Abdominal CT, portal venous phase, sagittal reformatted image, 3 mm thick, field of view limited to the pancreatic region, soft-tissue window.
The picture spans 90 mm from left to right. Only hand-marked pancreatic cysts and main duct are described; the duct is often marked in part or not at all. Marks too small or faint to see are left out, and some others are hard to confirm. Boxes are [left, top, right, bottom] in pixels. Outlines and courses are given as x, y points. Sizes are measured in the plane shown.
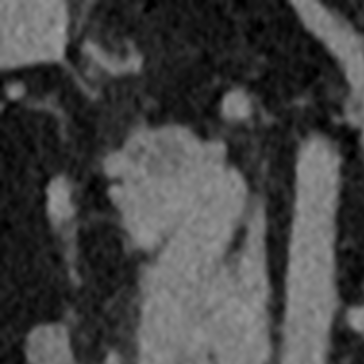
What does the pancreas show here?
There is a pancreatic cyst, measuring about 12 x 8 mm on this plane. It measures about 5 HU. Position of the cyst: [142, 136, 184, 176].